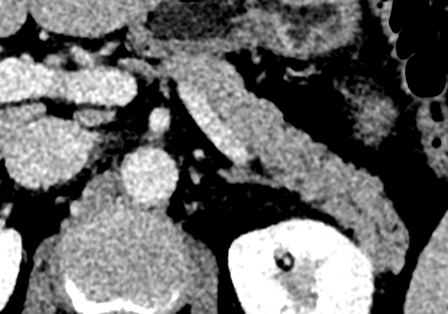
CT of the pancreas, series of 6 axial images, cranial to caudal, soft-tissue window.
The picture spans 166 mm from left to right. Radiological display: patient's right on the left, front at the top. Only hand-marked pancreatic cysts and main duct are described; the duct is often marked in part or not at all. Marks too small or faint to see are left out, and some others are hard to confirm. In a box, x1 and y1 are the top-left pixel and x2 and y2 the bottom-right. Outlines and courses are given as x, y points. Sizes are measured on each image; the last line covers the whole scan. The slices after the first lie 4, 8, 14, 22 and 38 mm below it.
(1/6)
A 5 mm stretch of the main pancreatic duct lies in the plane, about 2 mm in diameter. Course of the main duct: 349,199 353,204.
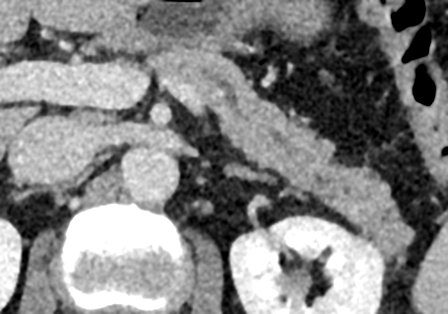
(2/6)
This slice shows a cyst in the pancreas, about 3 mm. The main pancreatic duct meets this plane in five places, about 3 mm in caliber. Cyst at (347, 190). Course of the first duct segment: 223,83 233,103. Second duct segment at (238, 112). Third duct segment at (277, 136). Position of the fourth duct segment: (289, 152). Fifth duct segment at (319, 179).
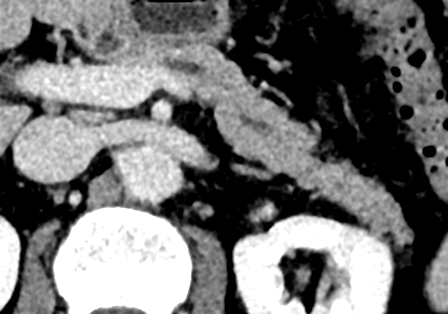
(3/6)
The main pancreatic duct meets this plane in two places, 3 to 5 mm in caliber. Course of the first duct segment: 165,60 185,67 199,70. The second duct segment runs through 244,118 264,126.
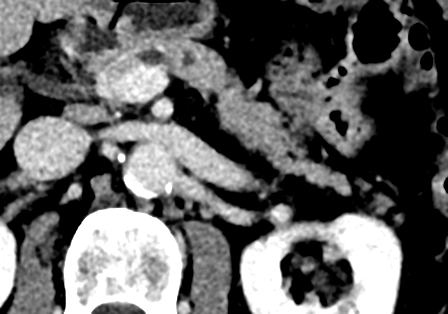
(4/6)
Pancreatic cyst, about 5 mm in this plane. The main duct crosses this plane, about 5 mm wide. Cyst: x1=182 y1=52 x2=193 y2=65. Position of the main duct: (153, 56).
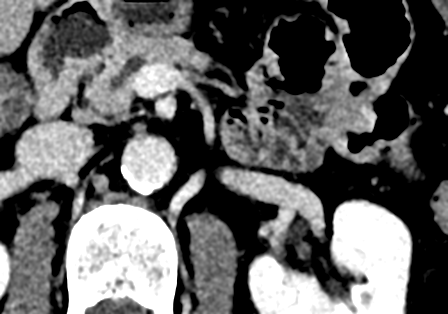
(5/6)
No pancreatic cyst is seen on this slice. The main pancreatic duct is cut across, about 4 mm in caliber. Main duct: (118, 80).
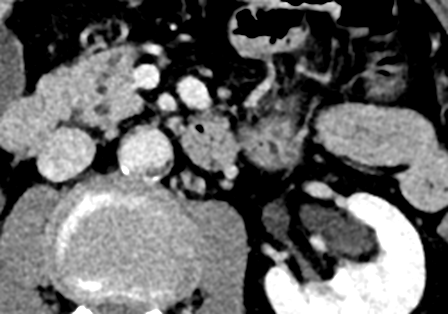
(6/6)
A cyst is seen in the pancreas; it measures about 6 x 4 mm here. Cyst at x1=94 y1=104 x2=109 y2=114.
Summary: Three pancreatic cysts; the largest measures up to 10 mm. Main pancreatic duct up to about 5 mm.